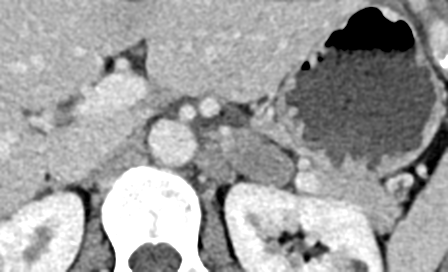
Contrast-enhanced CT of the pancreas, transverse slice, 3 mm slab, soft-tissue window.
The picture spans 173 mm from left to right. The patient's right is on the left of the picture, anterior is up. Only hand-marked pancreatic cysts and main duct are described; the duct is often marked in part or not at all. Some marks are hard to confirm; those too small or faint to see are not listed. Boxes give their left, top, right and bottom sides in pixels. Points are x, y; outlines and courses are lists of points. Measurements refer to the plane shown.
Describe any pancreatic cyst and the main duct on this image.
No pancreatic cyst is seen on this slice. The main duct crosses this plane, about 14 mm in diameter. Position of the main duct: (261, 162).